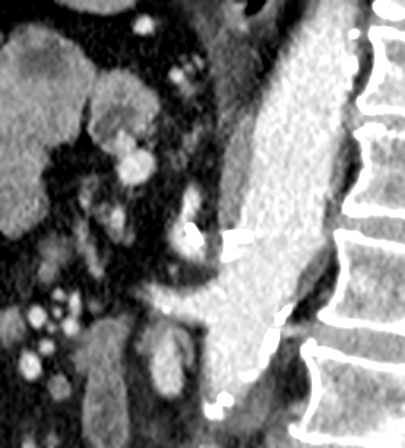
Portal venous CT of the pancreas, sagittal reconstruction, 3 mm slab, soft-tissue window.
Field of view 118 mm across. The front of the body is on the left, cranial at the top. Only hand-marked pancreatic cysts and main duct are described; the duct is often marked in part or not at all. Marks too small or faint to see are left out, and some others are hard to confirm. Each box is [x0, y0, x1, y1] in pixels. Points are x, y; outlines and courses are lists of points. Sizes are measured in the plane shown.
- Cysts: A cystic lesion is seen in the pancreas; it measures about 14 by 9 mm here.
- Measurements: It measures about 20 HU.
- Main duct: The main duct crosses this plane, about 2 mm wide.
- Position: Cyst: [94, 101, 136, 141]. Main duct: (122, 95).
- Impression: Pancreatic cystic lesion, up to 14 mm. Main duct up to about 2 mm wide where seen.